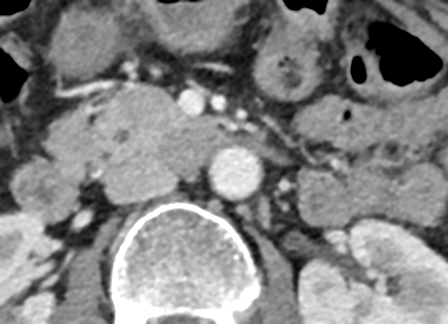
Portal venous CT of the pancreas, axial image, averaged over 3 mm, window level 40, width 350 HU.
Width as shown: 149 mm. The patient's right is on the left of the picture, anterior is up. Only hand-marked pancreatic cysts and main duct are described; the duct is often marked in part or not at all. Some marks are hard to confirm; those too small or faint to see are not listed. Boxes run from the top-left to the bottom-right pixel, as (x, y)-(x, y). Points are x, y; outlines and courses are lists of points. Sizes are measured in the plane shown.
{"cysts": "No pancreatic cyst is seen on this slice.", "main duct": "The main duct crosses this plane, about 4 mm in diameter.", "position": "Main duct at (122, 136).", "impression": "Main duct up to about 4 mm wide where seen."}